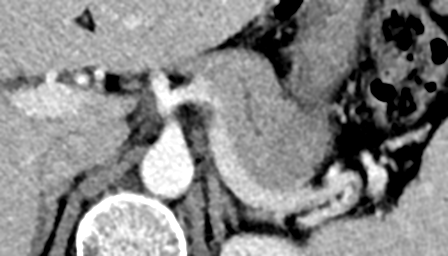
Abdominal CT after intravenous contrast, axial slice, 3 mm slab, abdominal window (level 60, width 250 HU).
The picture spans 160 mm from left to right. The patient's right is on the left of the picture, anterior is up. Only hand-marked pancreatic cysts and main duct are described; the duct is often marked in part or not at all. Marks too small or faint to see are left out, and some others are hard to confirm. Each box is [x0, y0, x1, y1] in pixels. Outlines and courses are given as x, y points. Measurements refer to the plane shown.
Findings: This slice does not pass through a cyst. The main pancreatic duct meets this plane in two places, about 3 mm wide. Position of the first duct segment: (246, 94). Second duct segment at (257, 131).
Impression: Main pancreatic duct up to about 3 mm in this view.